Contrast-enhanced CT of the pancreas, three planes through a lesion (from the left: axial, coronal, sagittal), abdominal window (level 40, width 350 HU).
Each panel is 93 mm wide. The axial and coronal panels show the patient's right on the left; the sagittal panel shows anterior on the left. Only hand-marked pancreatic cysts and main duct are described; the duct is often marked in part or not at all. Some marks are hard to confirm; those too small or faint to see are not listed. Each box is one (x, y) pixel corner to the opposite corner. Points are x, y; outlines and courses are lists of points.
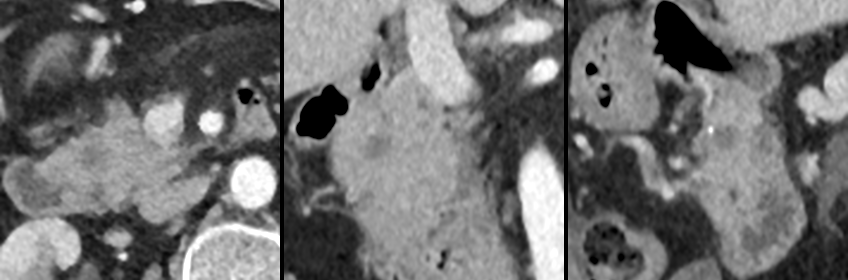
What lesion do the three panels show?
All three panels show a cystic lesion in the pancreas. On these planes it measures about 11 mm transverse, 8 mm anteroposterior and 12 mm craniocaudal. It measures about 45 HU, against about 90 HU in the tissue around it. The main pancreatic duct is visible on the axial and coronal panels, about 3 mm in caliber. At its closest the lesion is about 12 mm from the main duct. Cyst on the axial panel at (76, 146) to (105, 169). Cyst on the coronal panel at (361, 129) to (392, 163). Position of the cyst on the sagittal panel: (714, 121) to (737, 154).